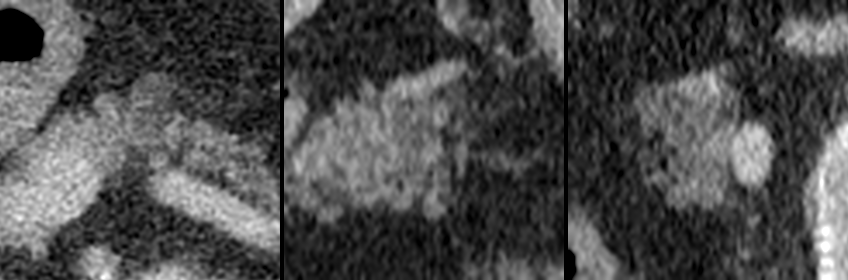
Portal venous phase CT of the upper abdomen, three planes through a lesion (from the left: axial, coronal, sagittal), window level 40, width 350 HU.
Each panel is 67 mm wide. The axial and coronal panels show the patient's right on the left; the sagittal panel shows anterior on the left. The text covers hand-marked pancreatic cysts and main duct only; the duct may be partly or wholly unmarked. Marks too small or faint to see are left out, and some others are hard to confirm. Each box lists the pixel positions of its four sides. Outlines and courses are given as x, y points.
FINDINGS: Pancreatic cystic lesion, seen in three planes. On these planes it measures about 11 mm transverse, 19 mm anteroposterior and 14 mm craniocaudal. Its volume is about 1.1 mL. It measures about 0 HU. Position of the cyst on the axial panel: left=128, top=92, right=172, bottom=151. Position of the cyst on the coronal panel: left=390, top=99, right=432, bottom=146. The edge of the cyst on the sagittal panel runs through (656, 87) (664, 88) (684, 97) (711, 119) (721, 123) (709, 136) (700, 139) (695, 144) (691, 146) (683, 144) (673, 137) (661, 122) (652, 119) (647, 114) (644, 106) (647, 92).
Summary: Pancreatic cystic lesion, up to 19 mm.